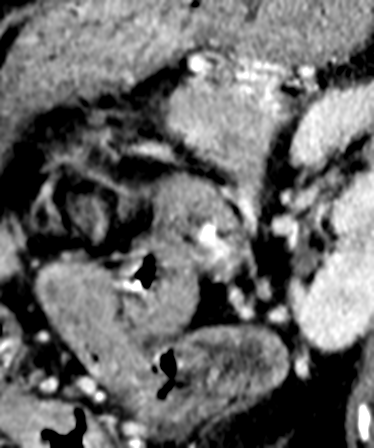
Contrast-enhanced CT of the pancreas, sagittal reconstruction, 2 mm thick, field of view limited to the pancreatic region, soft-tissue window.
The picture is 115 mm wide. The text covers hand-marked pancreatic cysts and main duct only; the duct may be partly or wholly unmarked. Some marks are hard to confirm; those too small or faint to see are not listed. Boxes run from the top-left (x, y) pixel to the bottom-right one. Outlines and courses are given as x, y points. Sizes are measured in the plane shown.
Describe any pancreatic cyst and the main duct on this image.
No pancreatic cyst is seen on this plane. The main pancreatic duct is cut across, about 3 mm wide. Main duct at (226, 137).